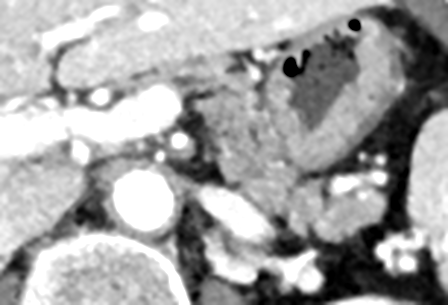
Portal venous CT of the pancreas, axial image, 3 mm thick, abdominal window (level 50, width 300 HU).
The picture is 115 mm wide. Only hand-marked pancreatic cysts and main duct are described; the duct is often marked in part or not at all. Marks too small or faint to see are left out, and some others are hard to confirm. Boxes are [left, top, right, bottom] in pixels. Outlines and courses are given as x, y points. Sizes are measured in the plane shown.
The main pancreatic duct meets this plane in two places, about 3 mm in diameter. First duct segment: (179, 81). Second duct segment: (253, 132).